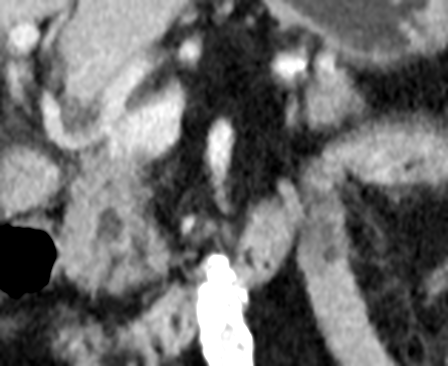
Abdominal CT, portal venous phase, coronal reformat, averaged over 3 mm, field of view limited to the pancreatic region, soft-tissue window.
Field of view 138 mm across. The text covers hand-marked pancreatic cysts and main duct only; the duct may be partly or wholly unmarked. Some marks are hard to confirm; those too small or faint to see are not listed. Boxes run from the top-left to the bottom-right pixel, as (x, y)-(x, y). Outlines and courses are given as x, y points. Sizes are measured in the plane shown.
FINDINGS: A cystic lesion is seen in the pancreas; it measures about 10 x 8 mm here. It measures about 20 HU. The main pancreatic duct is cut across, about 3 mm in diameter. Outline of the cyst: (106, 209) (115, 210) (122, 224) (119, 233) (113, 239) (98, 237) (99, 215). Main duct: (107, 186).
Impression: Pancreatic cystic lesion. Main pancreatic duct up to about 3 mm in this view.